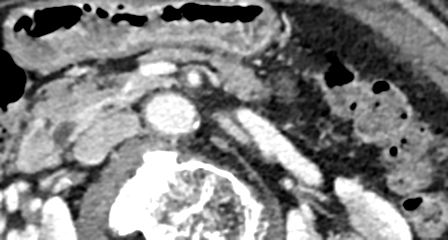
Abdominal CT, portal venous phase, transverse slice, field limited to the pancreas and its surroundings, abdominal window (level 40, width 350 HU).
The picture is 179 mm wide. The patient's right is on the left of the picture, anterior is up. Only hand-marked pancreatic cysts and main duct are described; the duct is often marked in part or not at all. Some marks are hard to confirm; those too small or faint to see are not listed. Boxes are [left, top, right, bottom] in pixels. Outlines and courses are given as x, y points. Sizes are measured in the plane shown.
There is a pancreatic cystic lesion, measuring about 4 mm on this slice. Cyst at (48, 123).